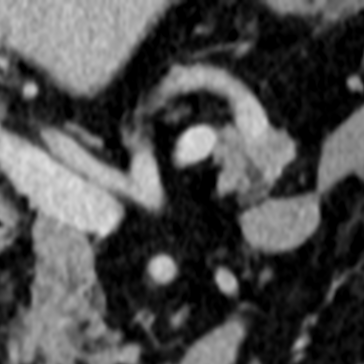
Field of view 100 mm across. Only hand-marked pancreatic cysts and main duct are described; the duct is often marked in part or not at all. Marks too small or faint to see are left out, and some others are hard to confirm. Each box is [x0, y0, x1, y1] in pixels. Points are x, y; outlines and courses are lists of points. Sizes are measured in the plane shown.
Portal venous CT of the pancreas, coronal reformat, averaged over 2 mm, field of view limited to the pancreatic region, abdominal window (level 50, width 300 HU).
FINDINGS: This plane shows a cystic lesion in the pancreas, about 10 by 5 mm. Cyst at [245, 162, 265, 196].
IMPRESSION: Pancreatic cystic lesion, up to 10 mm.